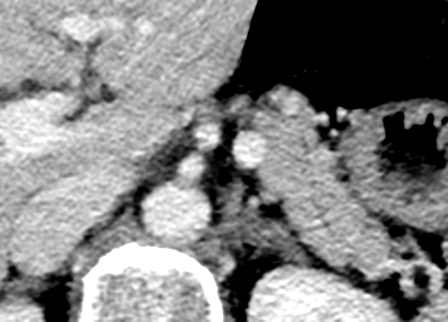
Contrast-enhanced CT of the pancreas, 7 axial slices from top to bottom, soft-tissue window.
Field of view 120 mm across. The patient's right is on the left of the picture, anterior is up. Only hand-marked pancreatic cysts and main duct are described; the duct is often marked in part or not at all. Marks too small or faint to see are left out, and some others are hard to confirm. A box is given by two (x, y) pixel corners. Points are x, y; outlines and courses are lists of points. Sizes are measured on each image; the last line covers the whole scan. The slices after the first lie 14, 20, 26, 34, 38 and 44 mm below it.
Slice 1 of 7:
This slice does not pass through a cyst. The main duct crosses this plane, about 2 mm in diameter. Main duct at (303, 143).
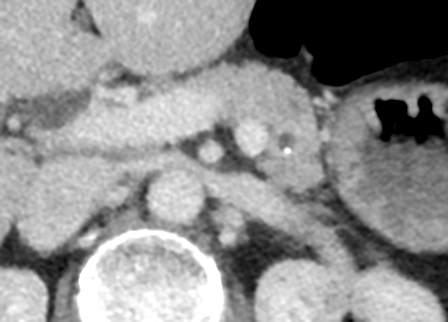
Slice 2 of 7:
This slice shows a cyst in the pancreas, about 5 mm. Cyst at (285, 140).
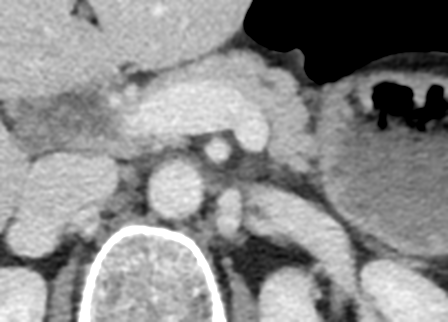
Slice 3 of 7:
The main duct crosses this plane, about 3 mm wide. Main duct at (263, 82).
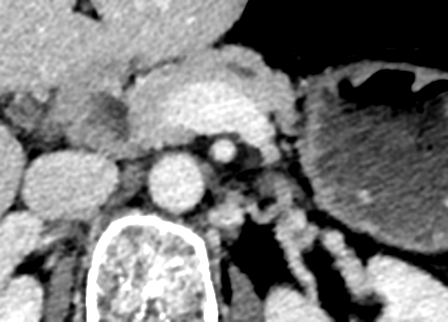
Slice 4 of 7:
No pancreatic cyst is seen on this slice. The main pancreatic duct is cut across, about 3 mm wide. Main duct at (247, 72).
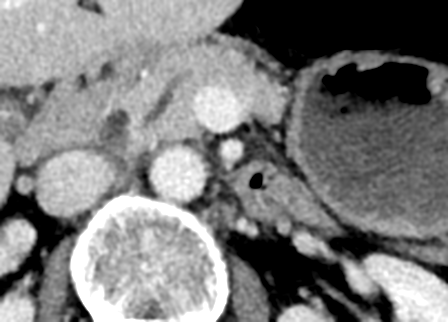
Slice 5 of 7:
No pancreatic cyst is seen on this slice. The main pancreatic duct runs in this plane for about 20 mm, about 3 mm in caliber. Course of the main duct: (149, 119) (163, 103) (182, 77).
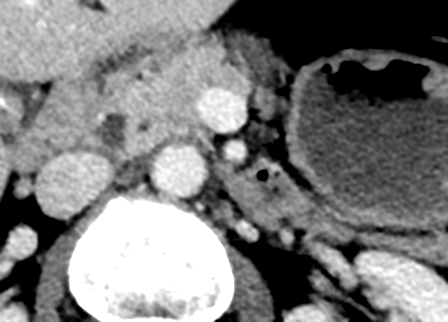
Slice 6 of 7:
No pancreatic cyst is seen on this slice. The main duct crosses this plane, about 3 mm in caliber. Position of the main duct: (143, 126).
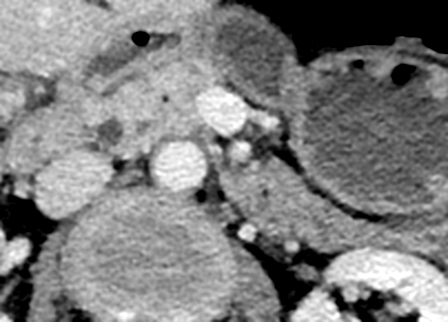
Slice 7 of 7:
No pancreatic cyst is seen on this slice. The main duct crosses this plane, about 2 mm wide. Position of the main duct: (142, 127).
IMPRESSION: One cyst in the pancreas, 7 mm. The main duct measures up to about 3 mm.